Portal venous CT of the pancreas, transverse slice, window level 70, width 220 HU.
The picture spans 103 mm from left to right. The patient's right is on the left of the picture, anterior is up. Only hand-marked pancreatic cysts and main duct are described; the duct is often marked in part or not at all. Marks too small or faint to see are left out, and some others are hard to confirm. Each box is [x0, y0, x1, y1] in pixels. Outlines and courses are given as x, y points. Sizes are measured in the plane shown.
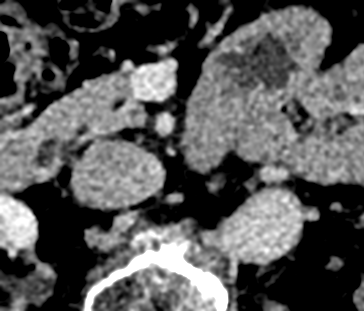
Findings: This slice shows a cyst in the pancreas, about 4 mm. The main duct crosses this plane, about 3 mm in caliber. Cyst at (117, 104). Main duct: (79, 132).
Conclusion: 4 mm cyst in the pancreas. Main duct up to about 3 mm wide where seen.